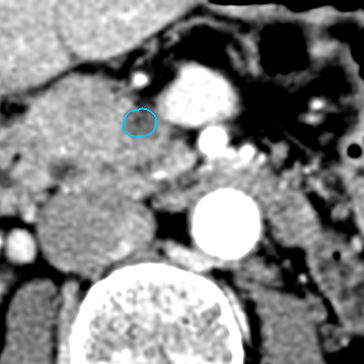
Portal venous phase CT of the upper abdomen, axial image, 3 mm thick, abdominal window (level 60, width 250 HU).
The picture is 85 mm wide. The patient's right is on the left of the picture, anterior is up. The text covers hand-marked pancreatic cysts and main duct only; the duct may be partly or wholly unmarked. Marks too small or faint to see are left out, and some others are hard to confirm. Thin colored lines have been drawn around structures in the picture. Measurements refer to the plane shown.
{"outlines": "The structure outlined in blue is a cystic lesion of the pancreas.", "cysts": "Pancreatic cyst, about 8 x 6 mm in this plane.", "impression": "Pancreatic cyst."}